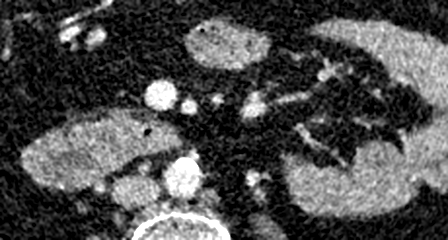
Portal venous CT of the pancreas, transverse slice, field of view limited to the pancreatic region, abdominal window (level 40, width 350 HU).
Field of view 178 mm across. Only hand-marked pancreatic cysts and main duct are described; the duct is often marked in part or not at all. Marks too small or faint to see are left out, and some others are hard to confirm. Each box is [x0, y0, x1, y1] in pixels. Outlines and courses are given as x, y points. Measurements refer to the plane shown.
{"cysts": "This slice shows a cyst in the pancreas, about 4 mm.", "position": "Cyst: (69, 113).", "impression": "Cyst in the pancreas."}